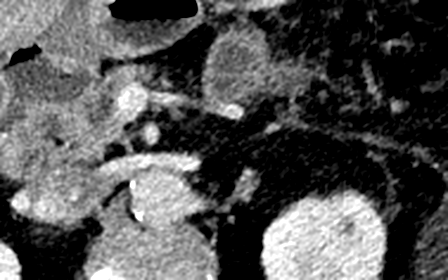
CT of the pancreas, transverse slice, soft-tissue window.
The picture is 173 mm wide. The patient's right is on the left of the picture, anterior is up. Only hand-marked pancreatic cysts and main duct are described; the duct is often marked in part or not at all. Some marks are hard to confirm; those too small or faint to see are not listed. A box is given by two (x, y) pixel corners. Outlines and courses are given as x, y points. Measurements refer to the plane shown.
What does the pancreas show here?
No pancreatic cyst is seen on this slice. The main duct crosses this plane, about 8 mm in diameter. Position of the main duct: (97, 115).